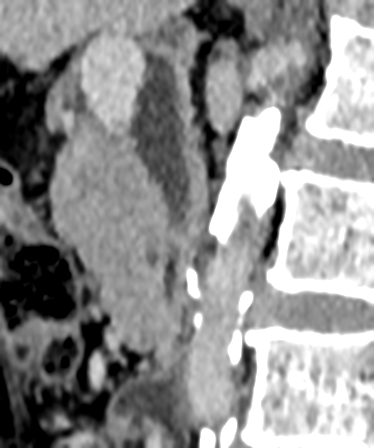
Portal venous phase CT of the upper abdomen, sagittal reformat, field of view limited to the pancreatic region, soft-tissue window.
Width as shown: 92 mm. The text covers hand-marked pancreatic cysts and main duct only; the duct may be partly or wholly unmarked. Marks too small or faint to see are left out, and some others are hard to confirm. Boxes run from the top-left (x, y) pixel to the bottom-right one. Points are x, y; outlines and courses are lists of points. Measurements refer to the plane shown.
Description: A cystic lesion is seen in the pancreas; it measures about 5 mm here. A 12 mm stretch of the main pancreatic duct lies in the plane, about 3 mm in diameter. Cyst: (151, 256). The main duct runs through 169,287 172,252.
IMPRESSION: 5 mm cystic lesion in the pancreas. Main duct up to about 3 mm wide where seen.